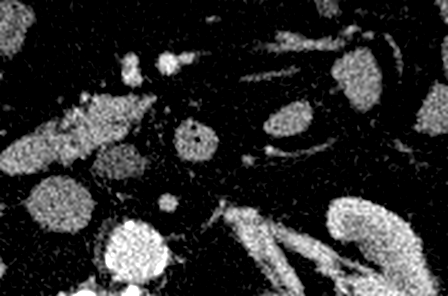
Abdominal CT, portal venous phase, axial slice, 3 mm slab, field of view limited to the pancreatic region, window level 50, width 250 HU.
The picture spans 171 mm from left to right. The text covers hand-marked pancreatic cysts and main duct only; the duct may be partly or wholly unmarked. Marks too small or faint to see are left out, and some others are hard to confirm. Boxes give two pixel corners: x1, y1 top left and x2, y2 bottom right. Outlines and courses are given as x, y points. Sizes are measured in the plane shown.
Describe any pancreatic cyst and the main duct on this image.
This slice shows a cystic lesion in the pancreas, about 23 x 15 mm. It measures about 5 HU. Position of the cyst: x1=91 y1=142 x2=149 y2=180.